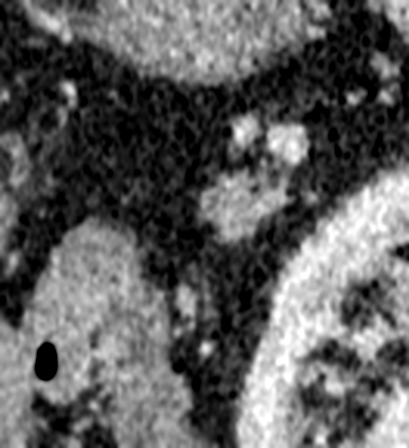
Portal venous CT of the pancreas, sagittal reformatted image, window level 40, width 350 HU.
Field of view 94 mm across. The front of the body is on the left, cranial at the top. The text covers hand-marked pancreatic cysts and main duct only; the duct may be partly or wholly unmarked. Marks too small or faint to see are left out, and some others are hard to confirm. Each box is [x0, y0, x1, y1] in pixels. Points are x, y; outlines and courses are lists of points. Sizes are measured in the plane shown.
- Cysts: This plane shows a cystic lesion in the pancreas, about 3 mm.
- Position: Cyst: (256, 188).
- Impression: Cystic lesion in the pancreas.